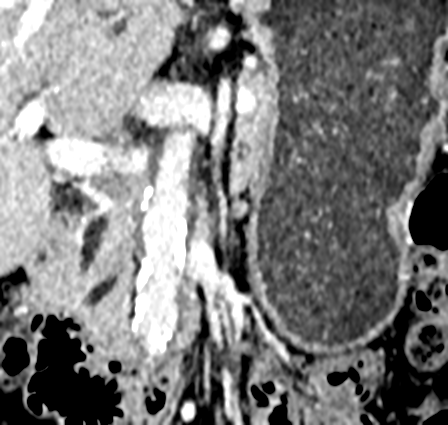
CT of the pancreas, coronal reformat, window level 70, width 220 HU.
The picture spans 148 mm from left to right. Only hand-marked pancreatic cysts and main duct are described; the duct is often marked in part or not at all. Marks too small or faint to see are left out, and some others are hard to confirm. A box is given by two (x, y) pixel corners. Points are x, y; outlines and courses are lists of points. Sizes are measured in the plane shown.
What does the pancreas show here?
The main duct can be followed for about 14 mm on this plane, about 4 mm in diameter. The main duct runs through (91, 302) (113, 277).